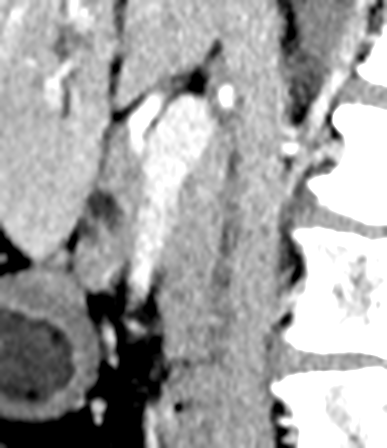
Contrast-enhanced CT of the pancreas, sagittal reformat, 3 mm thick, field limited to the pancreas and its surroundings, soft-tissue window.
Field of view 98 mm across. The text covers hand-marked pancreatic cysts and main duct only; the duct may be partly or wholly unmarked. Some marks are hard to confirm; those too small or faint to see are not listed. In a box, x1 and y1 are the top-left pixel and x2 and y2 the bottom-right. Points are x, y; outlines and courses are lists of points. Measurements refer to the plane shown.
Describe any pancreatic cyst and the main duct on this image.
A cystic lesion is seen in the pancreas; it measures about 13 by 9 mm here. Its attenuation is about 15 HU; the surrounding tissue measures about 105 HU. Cyst: x1=77 y1=188 x2=119 y2=238.